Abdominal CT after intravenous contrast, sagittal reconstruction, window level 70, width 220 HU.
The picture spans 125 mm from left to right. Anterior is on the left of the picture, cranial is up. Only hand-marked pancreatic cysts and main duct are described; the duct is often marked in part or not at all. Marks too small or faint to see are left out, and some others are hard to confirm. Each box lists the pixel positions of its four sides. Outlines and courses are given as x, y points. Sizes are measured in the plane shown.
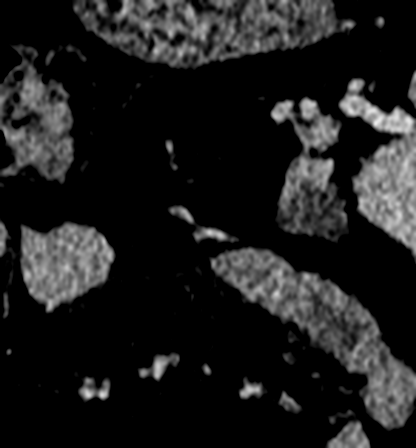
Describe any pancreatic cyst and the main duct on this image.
A cystic lesion is seen in the pancreas; it measures about 2.1 x 1.9 cm here. Its attenuation is about 5 HU. Outline of the cyst: (305, 180) (343, 200) (346, 225) (345, 231) (337, 241) (333, 242) (317, 235) (284, 228) (280, 224) (281, 219) (288, 214) (291, 198) (299, 191) (302, 182).